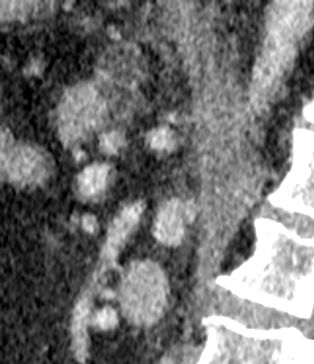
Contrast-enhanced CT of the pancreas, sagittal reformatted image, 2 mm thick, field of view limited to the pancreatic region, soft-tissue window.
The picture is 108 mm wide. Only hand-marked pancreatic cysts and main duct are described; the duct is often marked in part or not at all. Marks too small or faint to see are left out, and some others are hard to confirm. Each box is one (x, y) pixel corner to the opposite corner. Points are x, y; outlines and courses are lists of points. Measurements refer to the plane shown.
There is a pancreatic cystic lesion, measuring about 28 by 18 mm on this plane. Its attenuation is about 0 HU. The edge of the cyst runs through 122,41 126,42 132,51 143,61 147,68 147,74 142,80 132,80 130,82 129,86 138,93 139,97 129,102 112,121 110,120 109,116 113,109 113,105 99,95 100,87 108,78 109,73 97,65 97,56 106,52.